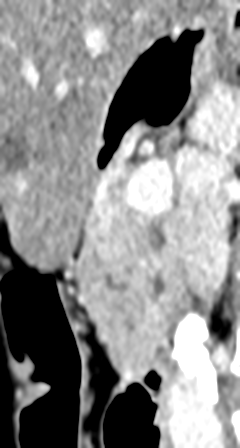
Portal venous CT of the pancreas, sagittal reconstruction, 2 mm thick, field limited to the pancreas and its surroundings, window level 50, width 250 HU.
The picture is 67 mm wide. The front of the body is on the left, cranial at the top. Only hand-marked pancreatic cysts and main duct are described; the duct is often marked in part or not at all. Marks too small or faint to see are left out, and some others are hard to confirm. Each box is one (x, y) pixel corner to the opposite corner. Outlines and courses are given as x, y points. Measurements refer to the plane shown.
On this image: This plane does not pass through a cyst. The main pancreatic duct is cut across, about 3 mm in caliber. Position of the main duct: (158, 284).
Summary: Main duct up to about 3 mm wide where seen.